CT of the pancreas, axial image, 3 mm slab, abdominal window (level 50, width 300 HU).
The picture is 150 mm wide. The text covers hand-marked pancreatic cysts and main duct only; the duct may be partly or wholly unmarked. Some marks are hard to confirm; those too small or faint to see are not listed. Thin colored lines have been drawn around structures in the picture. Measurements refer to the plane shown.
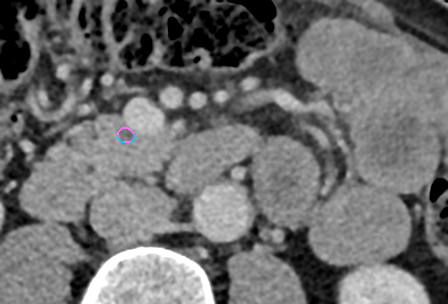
Description: The pink outline marks a pancreatic cyst. This slice shows a cystic lesion in the pancreas, about 5 mm.
Impression: Pancreatic cystic lesion.